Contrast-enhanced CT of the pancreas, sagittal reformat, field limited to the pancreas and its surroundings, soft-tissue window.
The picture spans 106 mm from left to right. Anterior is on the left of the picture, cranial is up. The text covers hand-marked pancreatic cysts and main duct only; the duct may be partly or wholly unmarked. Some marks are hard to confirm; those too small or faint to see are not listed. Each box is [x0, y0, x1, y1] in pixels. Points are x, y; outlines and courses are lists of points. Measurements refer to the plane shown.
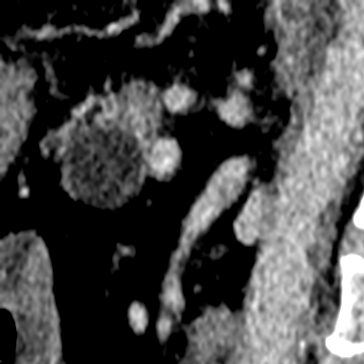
This plane shows a cystic lesion in the pancreas, about 2.5 x 2.4 cm. It measures about 5 HU. Position of the cyst: [65, 125, 144, 210].